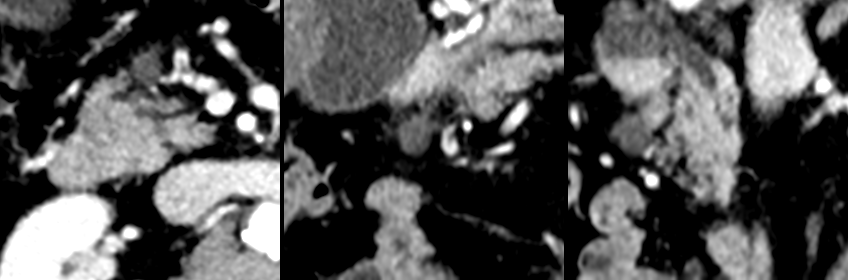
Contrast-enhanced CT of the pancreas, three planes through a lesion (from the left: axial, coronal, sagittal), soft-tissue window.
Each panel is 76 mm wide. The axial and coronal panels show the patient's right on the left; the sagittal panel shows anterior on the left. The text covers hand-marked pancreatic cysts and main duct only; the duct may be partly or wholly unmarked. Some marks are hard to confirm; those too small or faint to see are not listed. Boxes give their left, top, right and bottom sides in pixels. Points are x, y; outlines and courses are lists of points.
- Lesion: Pancreatic cyst, seen in three planes. On these planes it measures about 9 mm transverse, 11 mm anteroposterior and 10 mm craniocaudal.
- Measurements: It measures about 30 HU.
- Position: Position of the cyst on the axial panel: left=131, top=45, right=161, bottom=83. Cyst on the coronal panel at left=397, top=120, right=429, bottom=157. Cyst on the sagittal panel at left=615, top=124, right=652, bottom=156.
- Impression: 11 mm cyst in the pancreas.